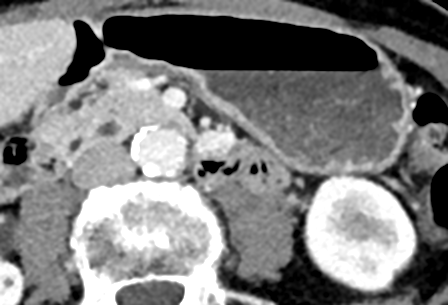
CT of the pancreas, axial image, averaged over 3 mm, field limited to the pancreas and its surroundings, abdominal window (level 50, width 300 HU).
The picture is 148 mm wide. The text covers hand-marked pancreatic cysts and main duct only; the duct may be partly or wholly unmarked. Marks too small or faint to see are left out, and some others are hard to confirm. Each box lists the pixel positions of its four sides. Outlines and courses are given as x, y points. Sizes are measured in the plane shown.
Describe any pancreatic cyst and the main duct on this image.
No pancreatic cyst is seen on this slice. The main pancreatic duct is cut across, about 4 mm wide. Position of the main duct: (107, 129).